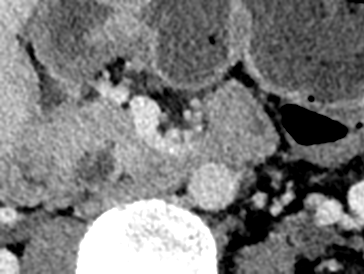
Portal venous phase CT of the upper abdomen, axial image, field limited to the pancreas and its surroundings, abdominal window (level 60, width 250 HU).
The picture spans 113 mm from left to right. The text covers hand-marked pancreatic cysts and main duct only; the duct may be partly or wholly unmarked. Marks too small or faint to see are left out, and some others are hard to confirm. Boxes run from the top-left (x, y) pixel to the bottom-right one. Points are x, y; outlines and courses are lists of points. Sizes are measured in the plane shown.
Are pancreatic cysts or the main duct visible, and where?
Pancreatic cystic lesion, about 14 x 7 mm in this plane. Its attenuation is about 25 HU; the surrounding tissue measures about 75 HU. Cyst at (74, 153) to (114, 183).